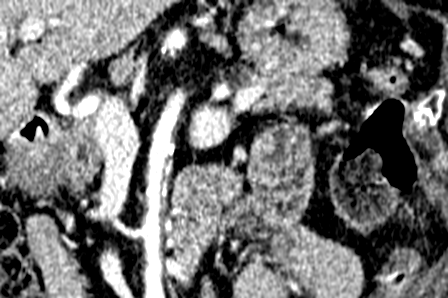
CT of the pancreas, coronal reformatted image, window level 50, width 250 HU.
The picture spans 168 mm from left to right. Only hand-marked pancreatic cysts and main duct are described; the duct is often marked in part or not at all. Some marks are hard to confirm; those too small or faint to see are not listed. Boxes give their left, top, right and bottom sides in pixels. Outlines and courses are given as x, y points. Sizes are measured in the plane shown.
The main duct is cut in two separate segments on this plane, 2 to 4 mm in diameter. First duct segment: (81, 153). Second duct segment at (317, 87).